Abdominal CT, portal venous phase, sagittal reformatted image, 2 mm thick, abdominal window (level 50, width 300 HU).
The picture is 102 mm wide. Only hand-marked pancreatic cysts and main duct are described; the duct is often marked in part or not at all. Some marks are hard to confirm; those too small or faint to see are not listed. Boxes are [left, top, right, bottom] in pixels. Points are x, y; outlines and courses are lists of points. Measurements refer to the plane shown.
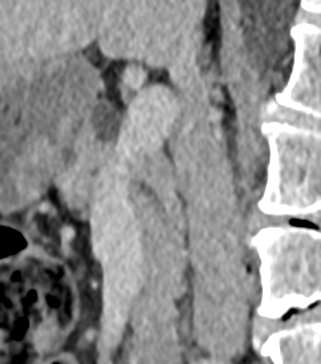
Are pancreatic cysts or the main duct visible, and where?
Pancreatic cystic lesion, about 14 by 10 mm in this plane. It measures about 10 HU. It lies about 9 mm from the main duct. The main duct is cut in three separate segments on this plane, about 3 mm in caliber. Cyst at [91, 101, 121, 142]. First duct segment at (93, 173). Course of the second duct segment: 140,185 161,211. Third duct segment at (143, 292).